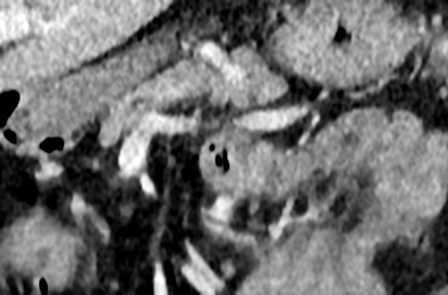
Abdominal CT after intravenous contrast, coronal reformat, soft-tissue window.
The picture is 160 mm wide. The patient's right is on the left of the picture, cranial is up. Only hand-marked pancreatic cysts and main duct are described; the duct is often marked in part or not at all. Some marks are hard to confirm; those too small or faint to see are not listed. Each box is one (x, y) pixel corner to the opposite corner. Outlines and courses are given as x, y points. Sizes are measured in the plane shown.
The main pancreatic duct is cut across, about 3 mm in caliber. Main duct: (135, 102).